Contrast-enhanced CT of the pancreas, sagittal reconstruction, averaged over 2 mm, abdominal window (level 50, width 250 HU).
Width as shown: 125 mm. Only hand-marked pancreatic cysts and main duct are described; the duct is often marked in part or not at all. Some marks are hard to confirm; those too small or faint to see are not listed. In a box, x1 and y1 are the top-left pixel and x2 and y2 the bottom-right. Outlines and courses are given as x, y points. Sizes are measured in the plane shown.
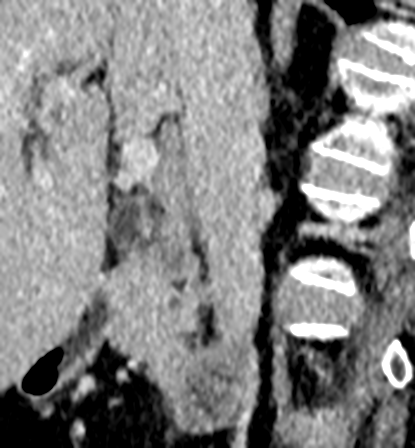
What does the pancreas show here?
This plane shows a cyst in the pancreas, about 4 mm. The main duct crosses this plane, about 3 mm in caliber. Cyst: (180, 284). Position of the main duct: (173, 303).